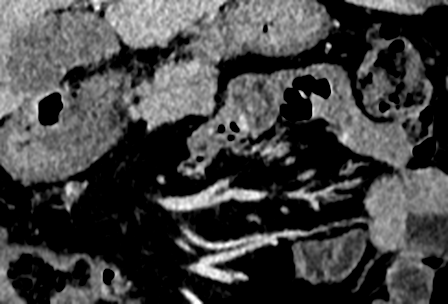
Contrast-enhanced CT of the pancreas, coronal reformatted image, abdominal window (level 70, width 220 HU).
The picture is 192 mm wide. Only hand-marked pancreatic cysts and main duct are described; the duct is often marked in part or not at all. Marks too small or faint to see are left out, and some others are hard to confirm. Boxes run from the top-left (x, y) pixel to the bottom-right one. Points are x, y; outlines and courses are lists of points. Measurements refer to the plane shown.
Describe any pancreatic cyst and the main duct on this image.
No pancreatic cyst is seen on this plane. The main pancreatic duct is cut across, about 2 mm in caliber. Main duct: (197, 81).